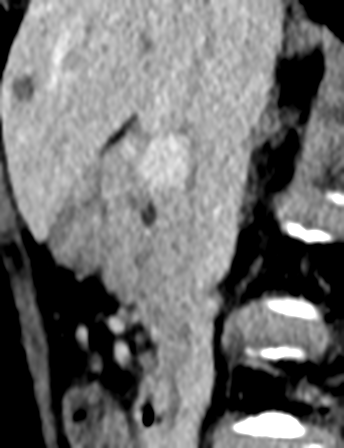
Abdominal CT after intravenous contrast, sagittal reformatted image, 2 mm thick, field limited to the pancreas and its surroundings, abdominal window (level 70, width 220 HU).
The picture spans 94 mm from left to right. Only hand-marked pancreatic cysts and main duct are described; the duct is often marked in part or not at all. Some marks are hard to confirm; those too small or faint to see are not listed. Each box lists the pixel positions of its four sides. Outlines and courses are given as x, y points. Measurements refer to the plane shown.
This plane shows a cystic lesion in the pancreas, about 6 by 4 mm. Cyst: left=141, top=202, right=155, bottom=224.